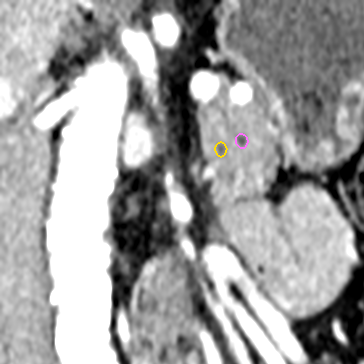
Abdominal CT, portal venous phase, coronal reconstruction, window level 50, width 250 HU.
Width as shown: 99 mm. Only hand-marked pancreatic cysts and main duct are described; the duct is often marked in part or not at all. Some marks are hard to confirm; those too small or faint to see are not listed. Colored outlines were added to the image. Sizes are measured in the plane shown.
On this image: The yellow outline marks a pancreatic cyst. The structure outlined in pink is the main pancreatic duct. A cyst is seen in the pancreas; it measures about 4 mm here. It lies about 4 mm from the main duct. The main pancreatic duct is cut across, about 2 mm in caliber.
Impression: Pancreatic cyst. Main duct up to about 2 mm wide where seen.